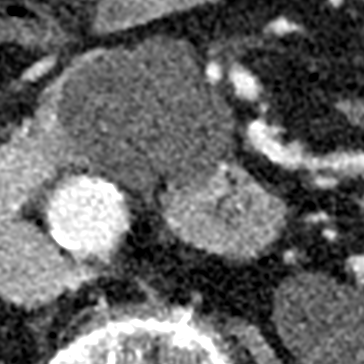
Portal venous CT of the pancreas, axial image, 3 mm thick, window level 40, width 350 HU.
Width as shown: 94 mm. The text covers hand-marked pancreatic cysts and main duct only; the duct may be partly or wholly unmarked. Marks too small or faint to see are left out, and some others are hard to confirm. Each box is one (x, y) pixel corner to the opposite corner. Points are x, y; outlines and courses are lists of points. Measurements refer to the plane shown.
{"cysts": "Pancreatic cyst, about 4.7 x 4.1 cm in this plane.", "measurements": "Its attenuation is about 5 HU.", "position": "The edge of the cyst runs through 151,36 171,37 185,42 190,47 205,83 216,88 224,96 232,109 235,124 229,146 211,173 201,181 179,188 161,185 144,193 121,185 109,175 87,164 64,137 55,113 55,106 64,82 83,62 108,51 131,48.", "impression": "47 mm cyst in the pancreas."}